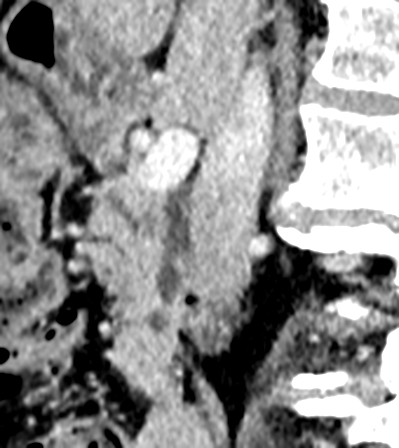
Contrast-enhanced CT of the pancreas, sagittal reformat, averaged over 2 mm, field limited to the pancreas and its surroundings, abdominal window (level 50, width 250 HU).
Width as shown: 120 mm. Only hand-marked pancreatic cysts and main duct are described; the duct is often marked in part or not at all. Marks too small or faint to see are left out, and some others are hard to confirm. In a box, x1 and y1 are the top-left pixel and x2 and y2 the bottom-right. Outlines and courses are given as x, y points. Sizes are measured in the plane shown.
- Main duct: A 15 mm stretch of the main pancreatic duct lies in the plane, about 3 mm in caliber.
- Position: The main duct runs through 110,194 126,216 135,232.
- Impression: Main pancreatic duct up to about 3 mm in this view.